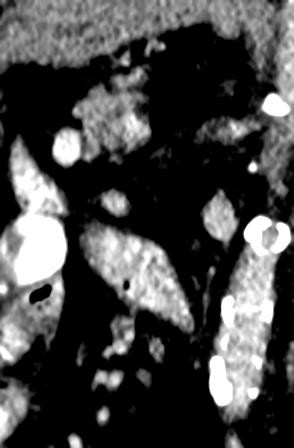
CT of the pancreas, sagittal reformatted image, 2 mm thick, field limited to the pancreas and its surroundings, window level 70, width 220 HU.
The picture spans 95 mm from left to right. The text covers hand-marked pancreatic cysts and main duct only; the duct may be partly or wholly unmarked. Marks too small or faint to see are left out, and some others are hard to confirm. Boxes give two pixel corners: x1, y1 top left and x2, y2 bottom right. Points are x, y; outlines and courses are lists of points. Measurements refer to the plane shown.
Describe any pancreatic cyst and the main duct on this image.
This plane does not pass through a cyst. The main duct crosses this plane, about 2 mm wide. Main duct at (103, 124).